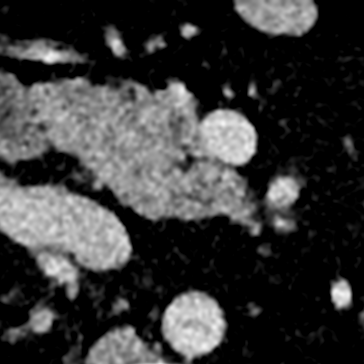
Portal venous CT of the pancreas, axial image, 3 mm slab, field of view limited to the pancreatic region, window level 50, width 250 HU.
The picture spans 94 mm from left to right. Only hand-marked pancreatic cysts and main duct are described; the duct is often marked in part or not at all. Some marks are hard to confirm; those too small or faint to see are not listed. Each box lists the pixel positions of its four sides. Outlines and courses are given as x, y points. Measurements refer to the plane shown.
Findings: Pancreatic cyst, about 4 mm in this plane. Cyst at (110, 135).
Summary: Pancreatic cyst.